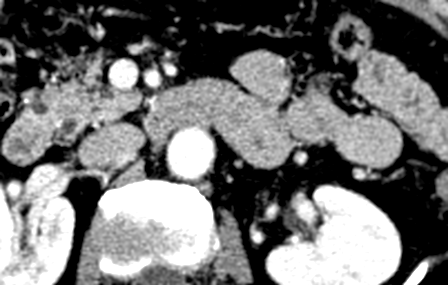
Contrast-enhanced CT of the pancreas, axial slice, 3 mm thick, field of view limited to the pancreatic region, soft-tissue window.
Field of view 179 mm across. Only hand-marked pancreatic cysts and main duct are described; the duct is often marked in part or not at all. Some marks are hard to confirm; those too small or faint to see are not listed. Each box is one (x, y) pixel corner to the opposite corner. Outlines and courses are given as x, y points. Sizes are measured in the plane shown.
No pancreatic cyst is seen on this slice. The main duct crosses this plane, about 3 mm in diameter. Main duct at (95, 109).